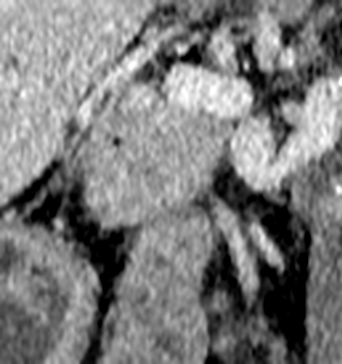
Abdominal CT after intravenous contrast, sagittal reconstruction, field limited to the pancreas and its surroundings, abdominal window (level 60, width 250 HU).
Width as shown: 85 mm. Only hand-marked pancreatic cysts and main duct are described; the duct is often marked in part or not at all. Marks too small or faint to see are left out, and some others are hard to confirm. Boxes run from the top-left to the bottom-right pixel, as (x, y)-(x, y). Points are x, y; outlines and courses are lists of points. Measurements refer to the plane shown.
There is a pancreatic cystic lesion, measuring about 3 mm on this plane. It lies about 5 mm from the main duct. A 7 mm stretch of the main pancreatic duct lies in the plane, about 2 mm in caliber. Position of the cyst: (117, 139). The main duct runs through (137, 165) (148, 171).